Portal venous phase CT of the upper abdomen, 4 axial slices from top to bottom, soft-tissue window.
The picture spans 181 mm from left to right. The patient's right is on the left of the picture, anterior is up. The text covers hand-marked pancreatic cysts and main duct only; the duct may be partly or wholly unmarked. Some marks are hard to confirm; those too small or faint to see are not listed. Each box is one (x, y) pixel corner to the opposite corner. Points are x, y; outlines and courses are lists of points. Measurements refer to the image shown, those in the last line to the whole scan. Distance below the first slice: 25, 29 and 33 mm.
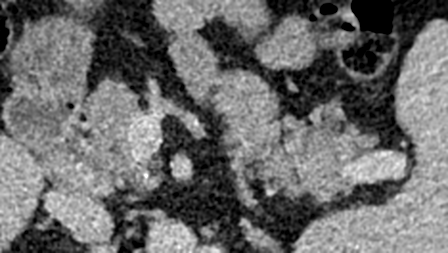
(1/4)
A cystic lesion is seen in the pancreas; it measures about 7 by 4 mm here. Position of the cyst: (108, 144) to (123, 156).
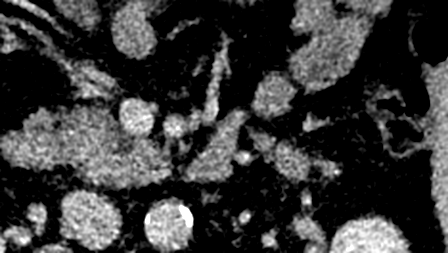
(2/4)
Pancreatic cystic lesion, about 13 by 9 mm in this plane. Its attenuation is about 10 HU. Cyst at (112, 124) to (133, 154).
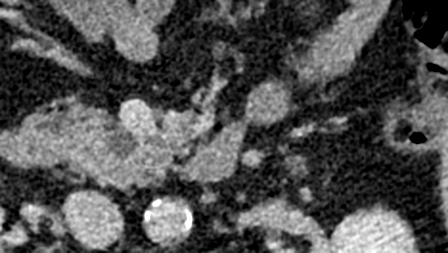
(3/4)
Pancreatic cystic lesion, about 1.8 x 1.1 cm in this plane. Position of the cyst: (104, 117) to (137, 157).
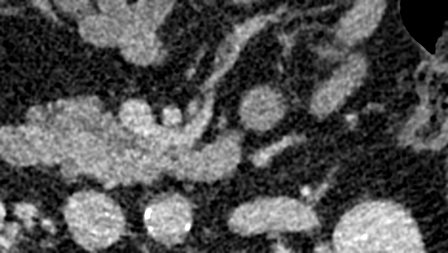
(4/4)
A cystic lesion is seen in the pancreas; it measures about 8 by 4 mm here. Cyst at (115, 138) to (133, 149).
Conclusion: Two cystic lesions of the pancreas, the largest 20 mm.